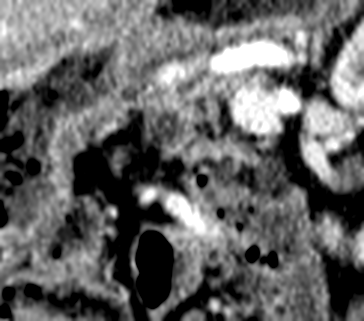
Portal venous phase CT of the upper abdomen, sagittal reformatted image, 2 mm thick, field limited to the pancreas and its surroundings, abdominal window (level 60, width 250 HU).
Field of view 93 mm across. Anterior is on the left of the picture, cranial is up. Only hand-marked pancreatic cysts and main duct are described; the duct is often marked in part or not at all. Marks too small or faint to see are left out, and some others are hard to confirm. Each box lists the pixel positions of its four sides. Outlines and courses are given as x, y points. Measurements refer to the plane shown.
Description: There are two pancreatic cysts in view. They are listed from left to right on the picture. The first measures about 10 by 7 mm. The second measures about 9 mm. The first measures about 10 HU. Position of the first cyst: left=149, top=113, right=183, bottom=145. Second cyst at left=253, top=156, right=286, bottom=190.
Conclusion: Two cystic lesions of the pancreas on this image.